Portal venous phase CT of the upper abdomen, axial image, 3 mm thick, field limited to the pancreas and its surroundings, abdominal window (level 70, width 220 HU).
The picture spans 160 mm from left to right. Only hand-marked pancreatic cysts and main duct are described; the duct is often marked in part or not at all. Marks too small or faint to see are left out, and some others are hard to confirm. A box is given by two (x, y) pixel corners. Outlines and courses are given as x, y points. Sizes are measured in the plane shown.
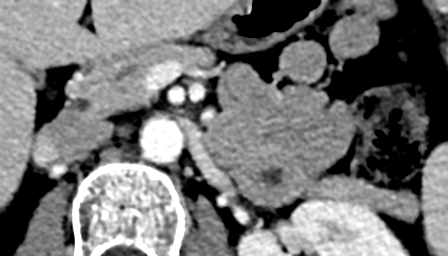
- Cysts: There is a pancreatic cystic lesion, measuring about 8 x 6 mm on this slice.
- Main duct: The main pancreatic duct runs in this plane for about 8 mm, about 3 mm in diameter.
- Position: Position of the cyst: (261, 169)-(280, 183). The main duct runs through (120, 76) (132, 68).
- Impression: Pancreatic cystic lesion. Main pancreatic duct up to about 3 mm in this view.